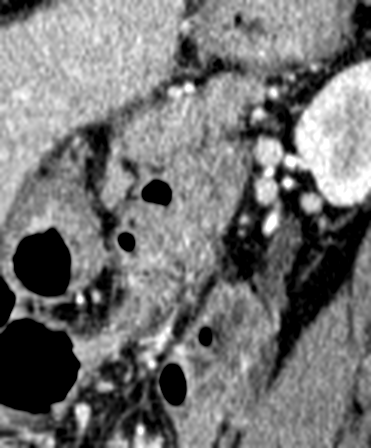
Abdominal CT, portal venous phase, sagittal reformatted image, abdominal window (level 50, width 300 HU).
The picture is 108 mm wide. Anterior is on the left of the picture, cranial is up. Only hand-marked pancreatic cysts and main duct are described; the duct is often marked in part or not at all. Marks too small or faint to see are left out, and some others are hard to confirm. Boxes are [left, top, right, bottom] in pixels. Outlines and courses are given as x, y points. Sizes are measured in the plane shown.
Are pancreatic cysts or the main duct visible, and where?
No pancreatic cyst is seen on this plane. The main duct crosses this plane, about 2 mm in diameter. Main duct: (159, 125).